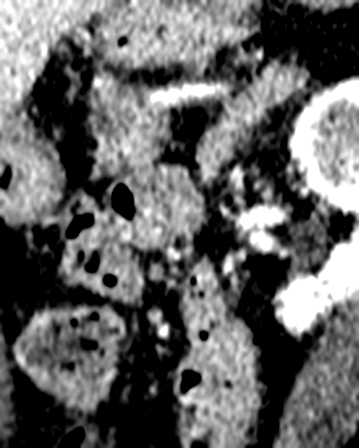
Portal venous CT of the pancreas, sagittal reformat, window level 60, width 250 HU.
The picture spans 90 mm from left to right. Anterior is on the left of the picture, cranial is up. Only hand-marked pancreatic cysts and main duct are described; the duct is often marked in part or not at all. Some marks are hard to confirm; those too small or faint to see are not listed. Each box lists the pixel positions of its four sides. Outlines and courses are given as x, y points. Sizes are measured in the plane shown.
A cystic lesion is seen in the pancreas; it measures about 3 mm here. It comes within 1 mm of the main duct here. The main duct crosses this plane, about 2 mm in diameter. Position of the cyst: (104, 123). Position of the main duct: (110, 131).